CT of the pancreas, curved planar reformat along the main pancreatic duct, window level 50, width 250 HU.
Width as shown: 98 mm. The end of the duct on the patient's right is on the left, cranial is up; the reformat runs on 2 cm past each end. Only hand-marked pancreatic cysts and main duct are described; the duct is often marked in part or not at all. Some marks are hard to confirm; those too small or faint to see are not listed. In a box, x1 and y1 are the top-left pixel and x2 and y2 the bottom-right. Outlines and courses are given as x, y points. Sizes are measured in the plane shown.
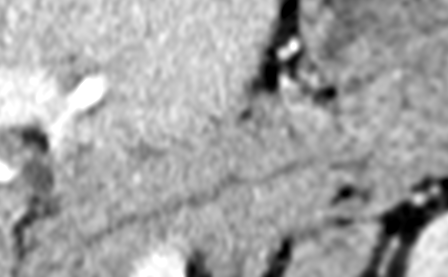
{"main duct": "The main pancreatic duct can be followed for about 45 mm in one stretch, and three shorter segments are also cut; it is about 3 mm in diameter.", "position": "Course of the first duct segment: 89,242 122,223. Course of the second duct segment: 148,219 170,209. Position of the third duct segment: (291, 134). Course of the fourth duct segment: 194,201 227,181 267,181 290,167 327,158 364,161.", "impression": "Main duct up to about 3 mm wide where seen."}